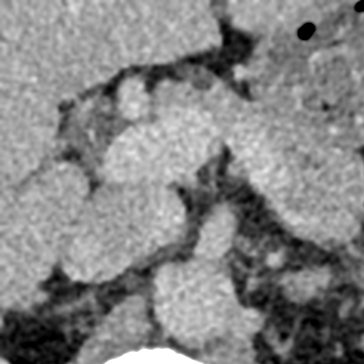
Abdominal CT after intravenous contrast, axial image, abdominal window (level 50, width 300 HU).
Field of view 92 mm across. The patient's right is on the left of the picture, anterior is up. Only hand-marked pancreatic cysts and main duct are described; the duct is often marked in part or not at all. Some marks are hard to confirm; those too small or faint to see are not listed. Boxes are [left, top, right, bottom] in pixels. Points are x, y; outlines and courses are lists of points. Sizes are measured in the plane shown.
{"cysts": "A cyst is seen in the pancreas; it measures about 6 by 5 mm here.", "main duct": "The main duct can be followed for about 10 mm on this slice, about 2 mm wide.", "position": "Cyst at [191, 71, 213, 89]. Course of the main duct: 295,151 315,165.", "impression": "6 mm cyst in the pancreas. Main pancreatic duct up to about 2 mm in this view."}